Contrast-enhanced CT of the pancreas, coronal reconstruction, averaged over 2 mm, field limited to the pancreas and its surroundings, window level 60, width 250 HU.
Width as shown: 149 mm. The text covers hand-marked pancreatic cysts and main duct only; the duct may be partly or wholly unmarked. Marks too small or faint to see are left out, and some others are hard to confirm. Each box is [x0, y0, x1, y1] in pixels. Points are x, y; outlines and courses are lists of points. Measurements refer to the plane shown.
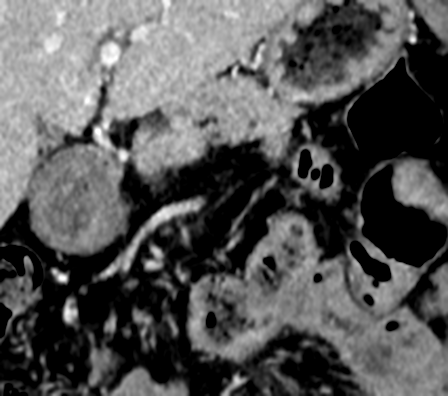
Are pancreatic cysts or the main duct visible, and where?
A cyst is seen in the pancreas; it measures about 8 by 3 mm here. Cyst at [195, 114, 216, 128].